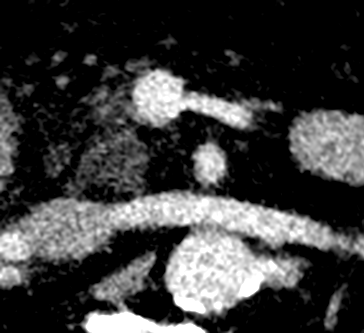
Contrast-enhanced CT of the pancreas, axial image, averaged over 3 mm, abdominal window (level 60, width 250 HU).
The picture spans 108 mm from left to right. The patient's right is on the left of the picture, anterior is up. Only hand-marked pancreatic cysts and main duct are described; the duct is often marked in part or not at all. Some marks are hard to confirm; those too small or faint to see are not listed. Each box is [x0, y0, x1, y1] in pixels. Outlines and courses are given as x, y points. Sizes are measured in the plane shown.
On this image: Pancreatic cyst, about 18 by 14 mm in this plane. Cyst at [82, 141, 142, 188].
Conclusion: Pancreatic cyst.